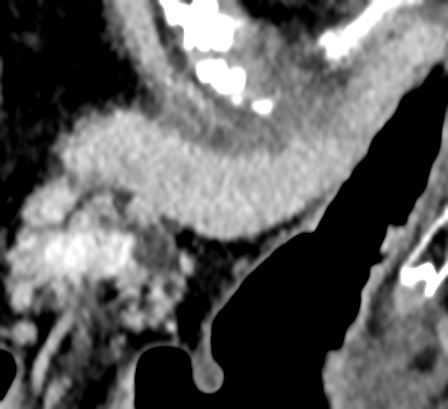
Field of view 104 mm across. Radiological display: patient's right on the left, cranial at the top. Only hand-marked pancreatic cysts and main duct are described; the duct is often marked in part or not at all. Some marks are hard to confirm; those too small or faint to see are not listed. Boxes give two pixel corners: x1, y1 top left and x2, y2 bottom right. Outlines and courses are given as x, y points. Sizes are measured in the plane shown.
CT of the pancreas, coronal reformat, field of view limited to the pancreatic region, soft-tissue window.
A cyst is seen in the pancreas; it measures about 15 by 8 mm here. It measures about 15 HU. Position of the cyst: x1=133 y1=229 x2=179 y2=290.